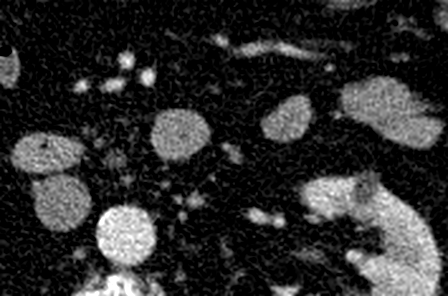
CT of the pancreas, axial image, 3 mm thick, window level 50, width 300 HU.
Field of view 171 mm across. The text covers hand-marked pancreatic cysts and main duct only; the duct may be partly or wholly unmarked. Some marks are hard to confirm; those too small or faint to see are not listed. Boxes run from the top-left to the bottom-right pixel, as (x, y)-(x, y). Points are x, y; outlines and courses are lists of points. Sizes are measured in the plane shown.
Description: A cystic lesion is seen in the pancreas; it measures about 10 x 9 mm here. Cyst: (102, 148)-(127, 170).
Summary: Cystic lesion in the pancreas.